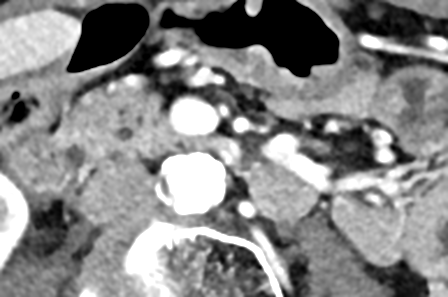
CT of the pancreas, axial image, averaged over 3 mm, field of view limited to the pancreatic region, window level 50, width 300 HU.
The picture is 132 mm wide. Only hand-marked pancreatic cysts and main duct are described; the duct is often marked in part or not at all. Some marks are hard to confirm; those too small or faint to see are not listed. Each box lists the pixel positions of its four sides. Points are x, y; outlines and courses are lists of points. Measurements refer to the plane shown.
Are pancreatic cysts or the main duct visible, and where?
No pancreatic cyst is seen on this slice. The main pancreatic duct is cut across, about 4 mm in caliber. Main duct at (125, 133).